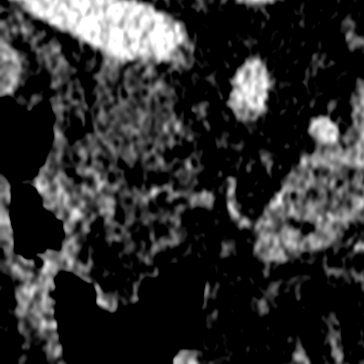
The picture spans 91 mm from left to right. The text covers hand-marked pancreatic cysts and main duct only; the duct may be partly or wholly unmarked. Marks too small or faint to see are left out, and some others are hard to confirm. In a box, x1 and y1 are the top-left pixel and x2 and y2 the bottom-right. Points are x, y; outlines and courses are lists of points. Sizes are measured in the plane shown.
Contrast-enhanced CT of the pancreas, coronal reformat, field limited to the pancreas and its surroundings, soft-tissue window.
- Cysts: This plane shows a cystic lesion in the pancreas, about 28 x 20 mm.
- Measurements: It measures about -5 HU.
- Position: Outline of the cyst: 117,78 146,85 153,90 162,88 171,92 177,101 179,111 187,118 179,126 191,133 192,138 157,156 145,159 128,159 104,140 94,135 92,130 95,120 95,108 100,95 95,86 98,81.
- Impression: Pancreatic cystic lesion.